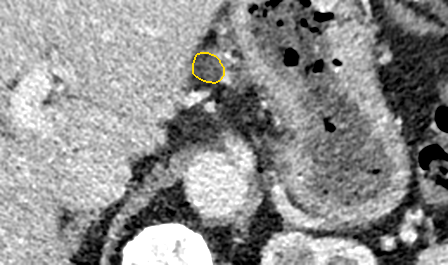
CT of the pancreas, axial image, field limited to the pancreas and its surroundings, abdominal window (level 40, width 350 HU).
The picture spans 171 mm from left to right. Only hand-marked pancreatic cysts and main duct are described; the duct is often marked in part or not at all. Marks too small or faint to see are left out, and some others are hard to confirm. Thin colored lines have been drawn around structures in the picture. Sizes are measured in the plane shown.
- Outlines: The yellow outline marks a pancreatic cyst.
- Cysts: This slice shows a cystic lesion in the pancreas, about 13 x 10 mm.
- Measurements: It measures about 5 HU.
- Impression: Cystic lesion in the pancreas.